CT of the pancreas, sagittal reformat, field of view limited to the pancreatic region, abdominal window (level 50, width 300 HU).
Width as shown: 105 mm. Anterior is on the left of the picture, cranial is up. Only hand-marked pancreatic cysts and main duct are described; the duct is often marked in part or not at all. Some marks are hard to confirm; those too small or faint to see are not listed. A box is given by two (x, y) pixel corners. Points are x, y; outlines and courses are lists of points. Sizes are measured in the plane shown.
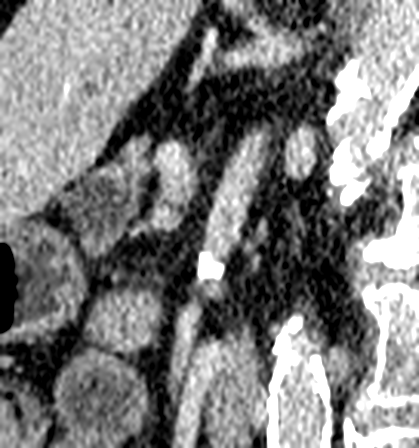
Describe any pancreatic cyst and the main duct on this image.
This plane shows a cyst in the pancreas, about 1.6 x 1.2 cm. It measures about 10 HU. Cyst at (69, 178)-(130, 230).